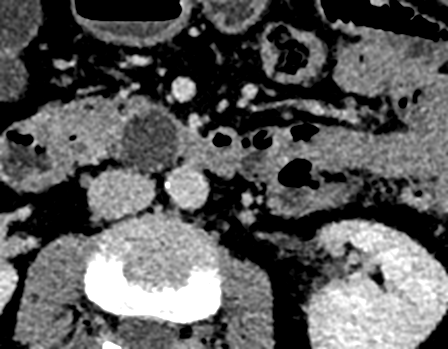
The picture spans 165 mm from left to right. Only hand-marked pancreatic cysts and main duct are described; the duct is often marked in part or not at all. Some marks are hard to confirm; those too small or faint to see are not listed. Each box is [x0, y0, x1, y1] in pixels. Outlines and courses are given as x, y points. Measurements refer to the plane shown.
CT of the pancreas, axial slice, field limited to the pancreas and its surroundings, window level 60, width 250 HU.
On this image: A cyst is seen in the pancreas; it measures about 24 x 21 mm here. It measures about 10 HU. Cyst at [121, 110, 177, 173].
Conclusion: 24 mm cyst in the pancreas.